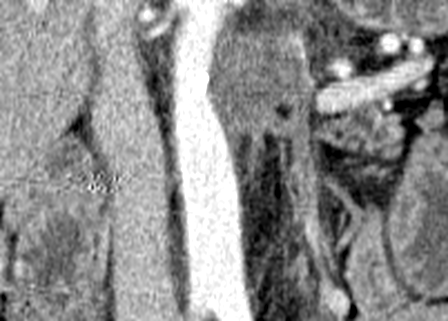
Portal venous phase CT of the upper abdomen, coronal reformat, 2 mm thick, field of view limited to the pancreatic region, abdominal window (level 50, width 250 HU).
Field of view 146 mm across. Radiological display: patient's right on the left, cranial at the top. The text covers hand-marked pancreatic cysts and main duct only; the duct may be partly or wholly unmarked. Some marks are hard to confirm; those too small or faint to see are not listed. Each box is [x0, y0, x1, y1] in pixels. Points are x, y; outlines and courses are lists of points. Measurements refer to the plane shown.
- Cysts: A single pancreatic lesion appears as two separate cystic areas that join on other planes. From left to right on the picture: The first is about 4 mm. The second measures about 13 by 6 mm.
- Position: Position of the first part: (337, 134). Outline of the second part: 357,114 370,119 372,121 372,126 375,129 384,127 387,132 385,139 379,142 373,141 361,126 354,123 353,117.
- Impression: Cyst in the pancreas.